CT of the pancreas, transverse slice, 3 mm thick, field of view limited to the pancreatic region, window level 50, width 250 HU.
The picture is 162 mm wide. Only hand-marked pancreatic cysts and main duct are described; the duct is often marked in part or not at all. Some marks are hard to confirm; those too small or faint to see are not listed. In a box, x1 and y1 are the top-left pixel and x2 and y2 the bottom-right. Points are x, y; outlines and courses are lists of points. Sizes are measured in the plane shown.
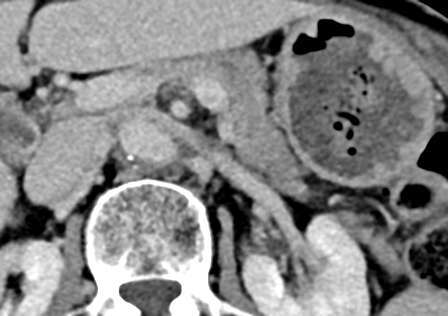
FINDINGS: No pancreatic cyst is seen on this slice. The main duct crosses this plane, about 2 mm in diameter. Main duct at (222, 63).
IMPRESSION: Main pancreatic duct up to about 2 mm in this view.